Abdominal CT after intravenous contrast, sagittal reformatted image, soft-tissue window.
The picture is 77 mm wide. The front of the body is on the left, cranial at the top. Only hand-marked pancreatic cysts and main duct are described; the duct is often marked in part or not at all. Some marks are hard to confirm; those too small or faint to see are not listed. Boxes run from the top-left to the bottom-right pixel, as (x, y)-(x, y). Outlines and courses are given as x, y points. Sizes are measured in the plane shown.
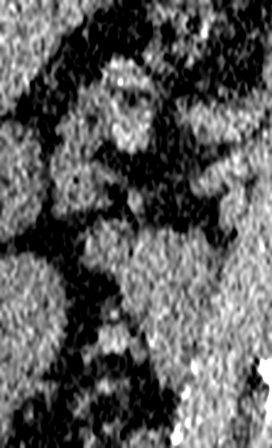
On this image: A cyst is seen in the pancreas; it measures about 6 x 4 mm here. Cyst: (85, 111)-(98, 130).
Conclusion: Cyst in the pancreas.